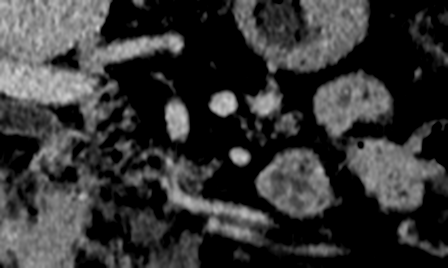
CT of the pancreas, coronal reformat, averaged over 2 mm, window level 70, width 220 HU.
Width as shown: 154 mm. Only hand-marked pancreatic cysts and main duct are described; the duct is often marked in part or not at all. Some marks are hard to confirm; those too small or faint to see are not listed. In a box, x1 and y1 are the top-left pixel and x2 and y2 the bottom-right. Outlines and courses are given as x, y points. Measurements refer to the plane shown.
Description: Pancreatic cyst, about 38 x 11 mm in this plane. It is cut off by the edge of the picture. It measures about 5 HU. The edge of the cyst runs through 105,209 151,210 157,223 167,228 168,232 166,237 169,241 190,241 194,243 194,249 190,257 195,263 195,267 156,267 157,262 163,252 162,244 160,242 151,240 138,239 136,224 132,219 105,218 101,213.
Conclusion: Cyst in the pancreas.